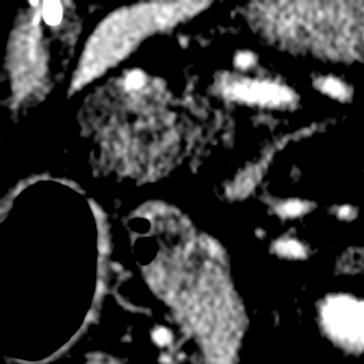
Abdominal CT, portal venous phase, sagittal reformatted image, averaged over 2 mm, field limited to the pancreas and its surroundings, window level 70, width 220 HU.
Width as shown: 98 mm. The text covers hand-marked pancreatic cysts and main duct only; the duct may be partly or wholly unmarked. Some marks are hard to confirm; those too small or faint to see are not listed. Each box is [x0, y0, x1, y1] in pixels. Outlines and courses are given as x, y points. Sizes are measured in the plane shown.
This plane shows a cystic lesion in the pancreas, about 15 by 11 mm. It measures about 0 HU. Cyst: [78, 82, 126, 131].